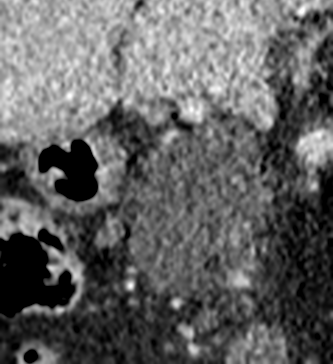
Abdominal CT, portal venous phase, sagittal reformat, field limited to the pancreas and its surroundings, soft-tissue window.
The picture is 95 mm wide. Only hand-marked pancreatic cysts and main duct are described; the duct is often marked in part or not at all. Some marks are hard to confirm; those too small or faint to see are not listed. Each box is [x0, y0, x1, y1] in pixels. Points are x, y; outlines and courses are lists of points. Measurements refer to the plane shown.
- Cysts: This plane shows a cyst in the pancreas, about 51 by 36 mm.
- Measurements: It measures about 0 HU.
- Position: Cyst at [130, 122, 264, 291].
- Impression: 51 mm cyst in the pancreas.